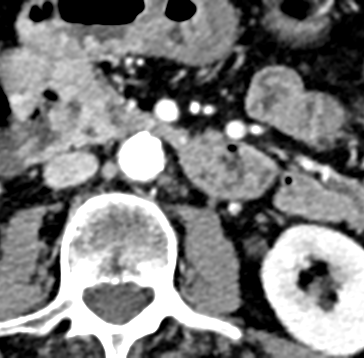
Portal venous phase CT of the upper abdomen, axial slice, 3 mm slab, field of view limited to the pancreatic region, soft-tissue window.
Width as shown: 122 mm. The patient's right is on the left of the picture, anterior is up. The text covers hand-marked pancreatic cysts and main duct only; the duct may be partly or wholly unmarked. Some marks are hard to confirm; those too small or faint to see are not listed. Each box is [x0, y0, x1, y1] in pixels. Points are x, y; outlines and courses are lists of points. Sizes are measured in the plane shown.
A cystic lesion is seen in the pancreas; it measures about 8 by 3 mm here. Outline of the cyst: 110,101 115,105 113,113 118,120 117,124 111,121 108,113 107,105.